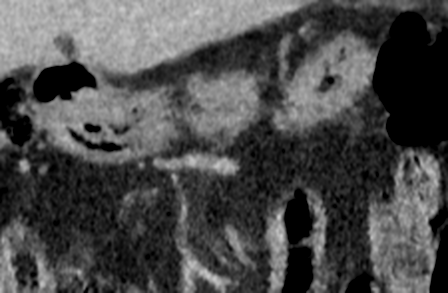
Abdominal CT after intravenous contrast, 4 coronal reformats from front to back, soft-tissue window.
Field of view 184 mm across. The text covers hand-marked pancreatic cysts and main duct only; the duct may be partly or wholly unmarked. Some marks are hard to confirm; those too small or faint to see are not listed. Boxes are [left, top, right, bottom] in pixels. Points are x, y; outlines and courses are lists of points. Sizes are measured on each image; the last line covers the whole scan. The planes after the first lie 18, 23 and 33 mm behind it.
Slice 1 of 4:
No pancreatic cyst is seen on this plane. The main pancreatic duct runs in this plane for about 14 mm, about 2 mm in diameter. The main duct runs through 218,108 243,101.
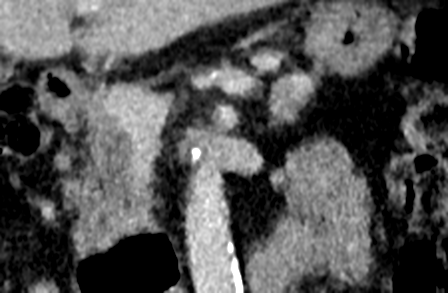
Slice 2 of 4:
Pancreatic cystic lesion, about 5 mm in this plane. Cyst: [123, 198, 131, 209].
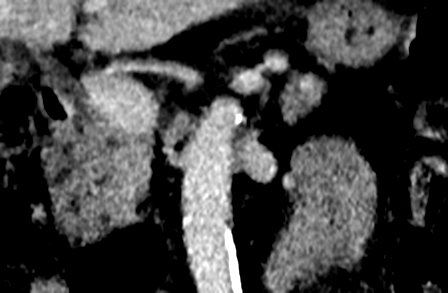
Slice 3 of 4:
This plane shows a cystic lesion in the pancreas, about 8 by 4 mm. The main pancreatic duct is cut across, about 4 mm in diameter. Cyst at [71, 195, 79, 213]. Position of the main duct: (112, 142).
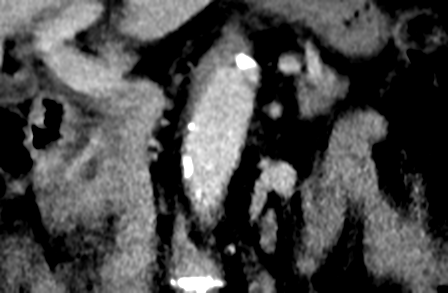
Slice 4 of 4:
No pancreatic cyst is seen on this plane. The main duct crosses this plane, about 5 mm in diameter. Main duct at (88, 174).
Conclusion: Two cystic lesions of the pancreas, the largest 8 mm. Main pancreatic duct up to about 5 mm.